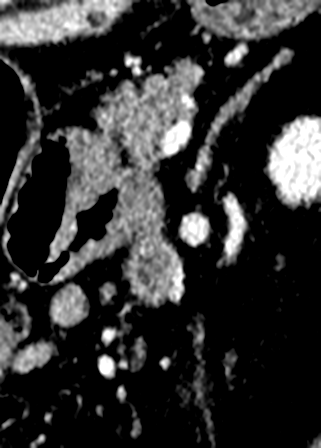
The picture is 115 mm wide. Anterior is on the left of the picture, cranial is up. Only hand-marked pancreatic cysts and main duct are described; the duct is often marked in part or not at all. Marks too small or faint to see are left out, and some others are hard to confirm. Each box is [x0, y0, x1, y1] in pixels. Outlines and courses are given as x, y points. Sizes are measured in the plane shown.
Portal venous phase CT of the upper abdomen, sagittal reformat, averaged over 2 mm, field of view limited to the pancreatic region, window level 60, width 250 HU.
Findings: No pancreatic cyst is seen on this plane. The main pancreatic duct is cut across, about 2 mm in caliber. Main duct at (144, 126).
Impression: Main pancreatic duct up to about 2 mm in this view.